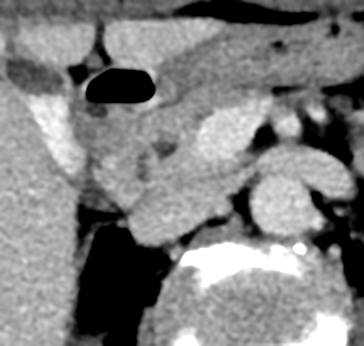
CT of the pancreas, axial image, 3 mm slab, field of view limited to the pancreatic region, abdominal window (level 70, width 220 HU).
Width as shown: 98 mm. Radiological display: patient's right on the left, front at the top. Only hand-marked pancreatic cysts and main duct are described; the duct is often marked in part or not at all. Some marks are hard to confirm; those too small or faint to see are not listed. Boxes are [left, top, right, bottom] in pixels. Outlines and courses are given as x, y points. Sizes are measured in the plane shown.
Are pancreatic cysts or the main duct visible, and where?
There is a pancreatic cystic lesion, measuring about 5 mm on this slice. Position of the cyst: [157, 143, 174, 156].